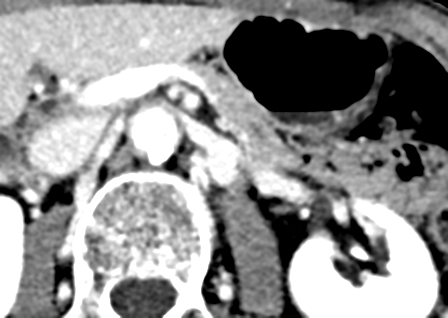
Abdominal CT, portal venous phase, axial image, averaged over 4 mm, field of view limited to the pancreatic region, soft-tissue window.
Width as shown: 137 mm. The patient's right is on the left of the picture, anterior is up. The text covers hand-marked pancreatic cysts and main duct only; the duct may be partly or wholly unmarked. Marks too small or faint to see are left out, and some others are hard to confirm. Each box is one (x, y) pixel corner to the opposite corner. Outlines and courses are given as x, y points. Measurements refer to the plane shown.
Findings: No pancreatic cyst is seen on this slice. The main pancreatic duct is cut across, about 2 mm in diameter. Main duct at (255, 128).
Impression: Main pancreatic duct up to about 2 mm in this view.